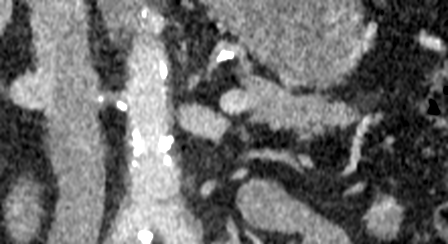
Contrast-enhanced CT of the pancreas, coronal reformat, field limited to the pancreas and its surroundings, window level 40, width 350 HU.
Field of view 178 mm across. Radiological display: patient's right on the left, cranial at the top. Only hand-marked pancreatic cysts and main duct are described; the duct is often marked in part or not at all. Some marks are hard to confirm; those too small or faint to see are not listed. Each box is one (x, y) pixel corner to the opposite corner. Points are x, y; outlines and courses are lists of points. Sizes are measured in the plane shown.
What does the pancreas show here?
This plane shows a cystic lesion in the pancreas, about 4 mm. Cyst at (303, 109).